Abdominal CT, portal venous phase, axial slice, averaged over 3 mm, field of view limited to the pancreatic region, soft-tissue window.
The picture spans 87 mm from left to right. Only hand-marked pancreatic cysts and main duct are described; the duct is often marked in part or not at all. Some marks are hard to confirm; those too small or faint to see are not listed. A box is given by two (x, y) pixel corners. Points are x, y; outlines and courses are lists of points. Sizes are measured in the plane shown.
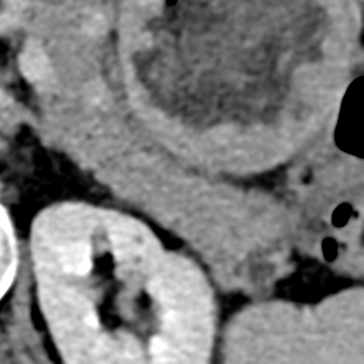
There is a pancreatic cyst, measuring about 10 by 9 mm on this slice. Its attenuation is about 5 HU; the surrounding tissue measures about 55 HU. Outline of the cyst: (253, 248) (257, 248) (274, 265) (272, 275) (262, 286) (253, 285) (244, 273) (234, 274) (232, 272).